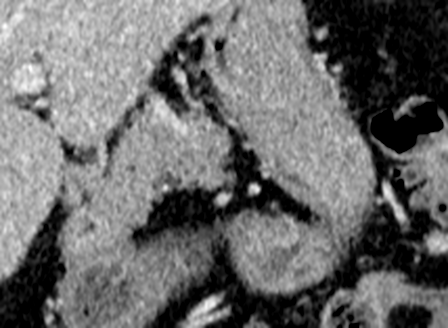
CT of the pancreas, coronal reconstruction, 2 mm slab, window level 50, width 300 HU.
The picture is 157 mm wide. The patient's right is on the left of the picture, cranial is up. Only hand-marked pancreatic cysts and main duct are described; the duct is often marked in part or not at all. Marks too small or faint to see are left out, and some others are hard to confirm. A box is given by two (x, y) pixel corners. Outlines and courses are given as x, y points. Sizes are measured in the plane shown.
The main pancreatic duct is cut across, about 2 mm in diameter. Position of the main duct: (132, 168).